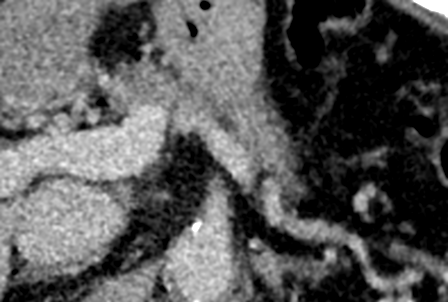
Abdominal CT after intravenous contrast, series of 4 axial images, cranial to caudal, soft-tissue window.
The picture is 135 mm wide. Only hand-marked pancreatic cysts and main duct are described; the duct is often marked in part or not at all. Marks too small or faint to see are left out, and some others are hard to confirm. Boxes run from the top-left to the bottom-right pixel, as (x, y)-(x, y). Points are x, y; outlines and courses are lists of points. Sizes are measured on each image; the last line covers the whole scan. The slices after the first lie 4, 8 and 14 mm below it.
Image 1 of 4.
There is a pancreatic cystic lesion, measuring about 4 mm on this slice. Cyst at (287, 189).
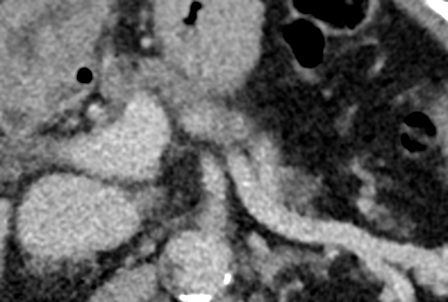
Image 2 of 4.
This slice shows a cystic lesion in the pancreas, about 10 by 8 mm. Cyst at (279, 176)-(309, 202).
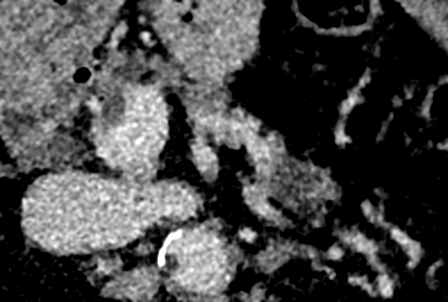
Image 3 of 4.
A cystic lesion is seen in the pancreas; it measures about 14 x 13 mm here. Cyst at (268, 158)-(312, 201).
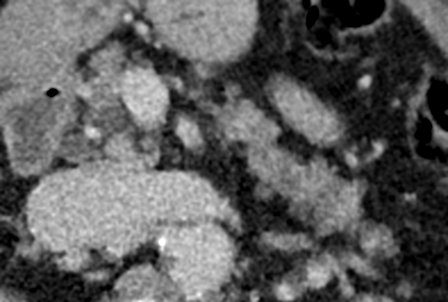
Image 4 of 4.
This slice shows a cystic lesion in the pancreas, about 8 x 6 mm. Position of the cyst: (277, 167)-(298, 188).
Summary: Pancreatic cystic lesion, up to 18 mm.